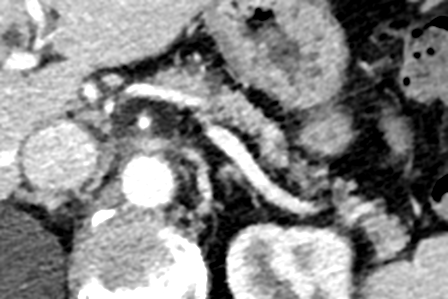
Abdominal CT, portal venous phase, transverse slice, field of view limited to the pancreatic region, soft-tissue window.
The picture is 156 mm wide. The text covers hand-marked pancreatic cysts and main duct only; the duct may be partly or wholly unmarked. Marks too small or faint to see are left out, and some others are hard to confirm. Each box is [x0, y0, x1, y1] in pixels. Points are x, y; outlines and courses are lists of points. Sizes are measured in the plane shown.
There are two pancreatic cystic lesions in view. They are listed from left to right on the picture. The first is about 5 mm. The second is about 9 x 6 mm. First cyst: [186, 60, 198, 74]. Outline of the second cyst: 208,71 212,71 221,76 221,89 217,94 214,95 210,92 209,83 204,79 205,74.